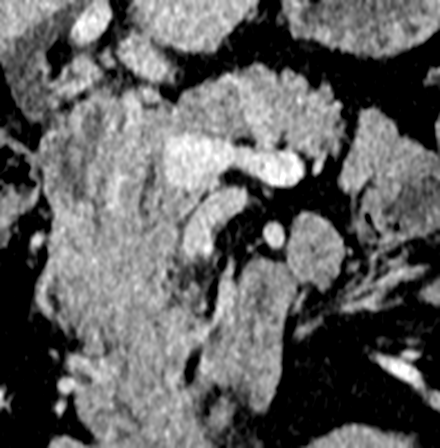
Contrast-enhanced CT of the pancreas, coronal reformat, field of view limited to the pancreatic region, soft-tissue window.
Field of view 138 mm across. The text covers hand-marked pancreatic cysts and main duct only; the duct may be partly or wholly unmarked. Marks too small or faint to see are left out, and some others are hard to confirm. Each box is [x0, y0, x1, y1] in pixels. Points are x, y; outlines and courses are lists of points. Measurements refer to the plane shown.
Findings: This plane shows two cystic lesions in the pancreas. They are listed from left to right on the picture. The first is about 7 x 3 mm. The second is about 3 mm. The distance from the second to the main pancreatic duct is about 4 mm. The main pancreatic duct meets this plane in two places, about 3 mm wide. First cyst at [92, 211, 100, 232]. Second cyst: (160, 203). Course of the first duct segment: 147,186 152,168. Position of the second duct segment: (303, 111).
Conclusion: Two pancreatic cysts in this view. Main pancreatic duct up to about 3 mm in this view.